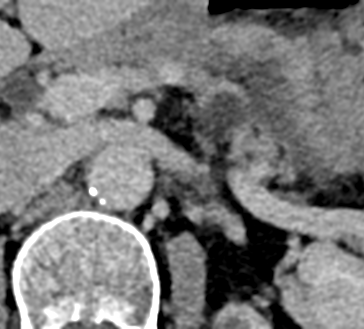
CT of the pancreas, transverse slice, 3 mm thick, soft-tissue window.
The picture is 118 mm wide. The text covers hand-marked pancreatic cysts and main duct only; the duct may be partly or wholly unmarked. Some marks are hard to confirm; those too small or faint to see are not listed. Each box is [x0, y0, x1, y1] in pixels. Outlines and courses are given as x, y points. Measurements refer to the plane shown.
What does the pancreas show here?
This slice shows a cyst in the pancreas, about 1.4 x 1.3 cm. The edge of the cyst runs through 220,91 232,93 245,106 243,120 227,130 217,129 202,111 203,107 212,96.